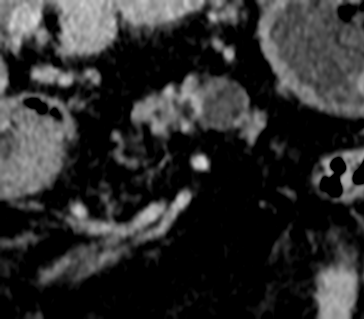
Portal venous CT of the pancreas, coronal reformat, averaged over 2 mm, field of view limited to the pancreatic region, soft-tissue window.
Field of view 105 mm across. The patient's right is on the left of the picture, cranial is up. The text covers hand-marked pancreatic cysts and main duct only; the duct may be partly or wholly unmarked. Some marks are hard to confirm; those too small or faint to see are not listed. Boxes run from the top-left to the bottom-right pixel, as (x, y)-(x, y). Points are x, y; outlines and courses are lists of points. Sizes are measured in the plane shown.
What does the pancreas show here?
Pancreatic cystic lesion, about 13 x 12 mm in this plane. Its attenuation is about 0 HU. Cyst: (203, 84)-(243, 128).